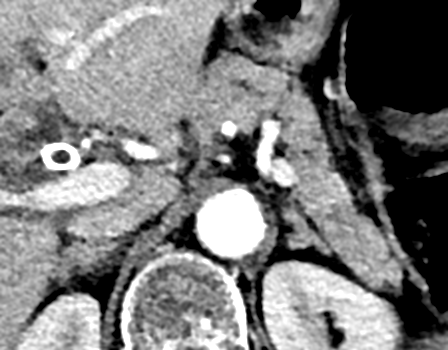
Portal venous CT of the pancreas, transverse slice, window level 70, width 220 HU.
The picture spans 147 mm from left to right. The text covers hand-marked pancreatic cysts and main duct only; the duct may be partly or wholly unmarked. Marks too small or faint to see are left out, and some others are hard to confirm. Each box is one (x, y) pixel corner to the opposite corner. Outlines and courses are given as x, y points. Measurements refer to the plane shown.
This slice does not pass through a cyst. The main pancreatic duct meets this plane in two places, about 3 mm in diameter. First duct segment at (243, 84). Course of the second duct segment: 335,210 354,227.